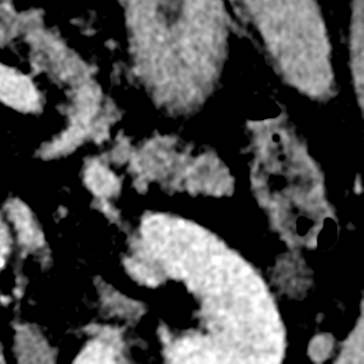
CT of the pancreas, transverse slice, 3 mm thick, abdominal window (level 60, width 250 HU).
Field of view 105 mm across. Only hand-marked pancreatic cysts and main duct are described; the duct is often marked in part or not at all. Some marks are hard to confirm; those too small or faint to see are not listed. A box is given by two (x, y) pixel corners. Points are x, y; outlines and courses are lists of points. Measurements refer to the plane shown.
Findings: A cyst is seen in the pancreas; it measures about 14 x 12 mm here. It measures about 5 HU. The edge of the cyst runs through (284, 253) (297, 253) (304, 259) (312, 273) (312, 285) (301, 299) (290, 298) (281, 294) (270, 280) (272, 262).
IMPRESSION: Pancreatic cyst.